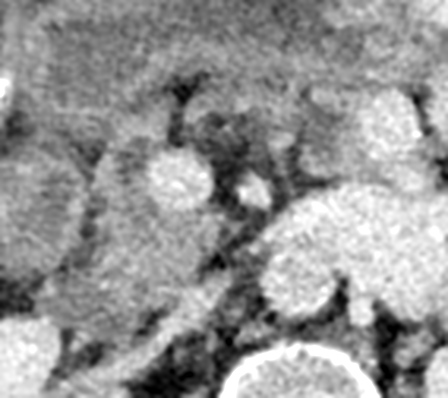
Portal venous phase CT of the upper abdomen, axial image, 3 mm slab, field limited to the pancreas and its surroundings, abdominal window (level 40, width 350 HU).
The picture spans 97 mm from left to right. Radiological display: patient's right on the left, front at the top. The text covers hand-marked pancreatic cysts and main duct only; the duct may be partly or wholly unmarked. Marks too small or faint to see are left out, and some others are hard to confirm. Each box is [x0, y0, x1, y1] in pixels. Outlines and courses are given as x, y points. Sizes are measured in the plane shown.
- Cysts: Pancreatic cystic lesion, about 11 x 6 mm in this plane.
- Position: Cyst: [118, 138, 149, 183].
- Impression: Pancreatic cystic lesion.